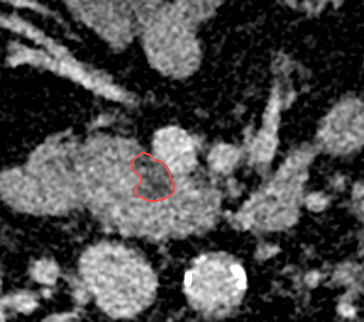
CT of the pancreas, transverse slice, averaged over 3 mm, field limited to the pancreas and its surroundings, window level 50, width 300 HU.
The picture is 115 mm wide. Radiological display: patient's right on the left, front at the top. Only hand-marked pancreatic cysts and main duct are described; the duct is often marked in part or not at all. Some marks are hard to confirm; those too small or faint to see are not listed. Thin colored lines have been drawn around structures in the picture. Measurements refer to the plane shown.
- Outlines: The red outline marks a pancreatic cyst.
- Cysts: A cyst is seen in the pancreas; it measures about 16 by 12 mm here.
- Measurements: Its attenuation is about 5 HU; the surrounding tissue measures about 75 HU.
- Impression: Pancreatic cyst.